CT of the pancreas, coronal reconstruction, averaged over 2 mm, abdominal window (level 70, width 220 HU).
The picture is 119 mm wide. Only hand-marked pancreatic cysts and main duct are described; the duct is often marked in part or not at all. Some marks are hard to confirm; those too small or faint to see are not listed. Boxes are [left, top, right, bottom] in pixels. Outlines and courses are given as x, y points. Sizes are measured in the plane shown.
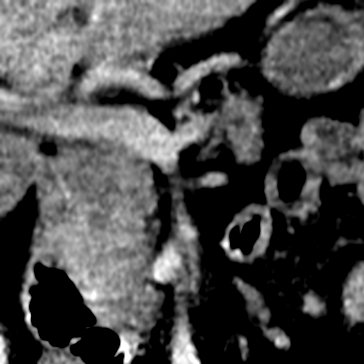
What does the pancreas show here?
The main pancreatic duct is cut across, about 4 mm in caliber. Main duct at (238, 123).